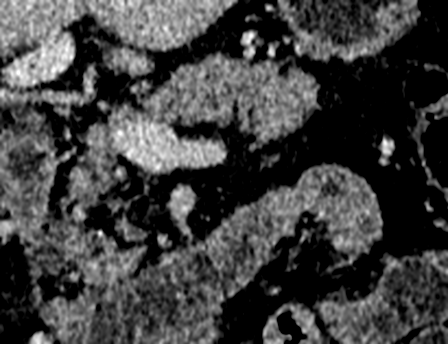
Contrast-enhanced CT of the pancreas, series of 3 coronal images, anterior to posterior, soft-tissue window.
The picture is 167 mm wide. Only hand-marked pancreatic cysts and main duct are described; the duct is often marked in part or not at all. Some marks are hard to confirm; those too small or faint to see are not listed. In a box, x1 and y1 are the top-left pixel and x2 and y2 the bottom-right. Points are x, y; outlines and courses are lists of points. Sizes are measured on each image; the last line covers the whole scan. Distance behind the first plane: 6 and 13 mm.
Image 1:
A cyst is seen in the pancreas; it measures about 4 mm here. Cyst at (95, 178).
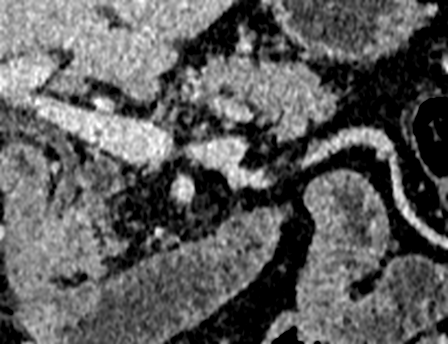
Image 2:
Pancreatic cyst, about 12 x 11 mm in this plane. Cyst: x1=85 y1=168 x2=116 y2=197.
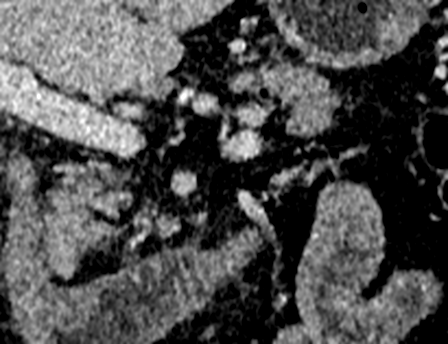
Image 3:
A cyst is seen in the pancreas; it measures about 9 by 5 mm here. Cyst at x1=94 y1=171 x2=113 y2=189.
Conclusion: Pancreatic cyst, up to 18 mm.